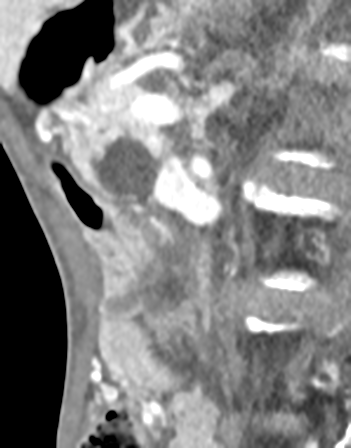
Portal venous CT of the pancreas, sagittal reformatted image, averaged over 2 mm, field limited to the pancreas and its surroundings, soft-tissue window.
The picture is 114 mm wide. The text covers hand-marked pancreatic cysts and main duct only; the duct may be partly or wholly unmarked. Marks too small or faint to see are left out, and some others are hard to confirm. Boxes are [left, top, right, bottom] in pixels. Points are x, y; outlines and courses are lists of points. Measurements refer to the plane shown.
- Cysts: Pancreatic cystic lesion, about 24 by 21 mm in this plane.
- Measurements: It measures about 15 HU. It lies about 5 mm from the main duct.
- Main duct: The main pancreatic duct is cut across, about 2 mm in diameter.
- Position: Cyst at [94, 133, 160, 204]. Main duct: (101, 130).
- Impression: Pancreatic cystic lesion, up to 24 mm. Main duct up to about 2 mm wide where seen.